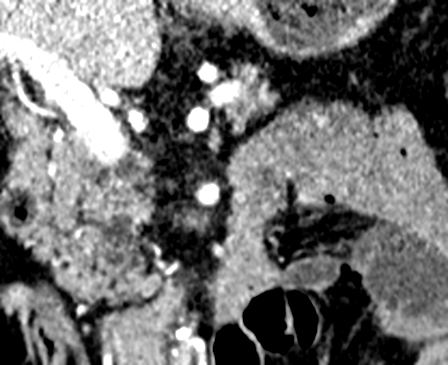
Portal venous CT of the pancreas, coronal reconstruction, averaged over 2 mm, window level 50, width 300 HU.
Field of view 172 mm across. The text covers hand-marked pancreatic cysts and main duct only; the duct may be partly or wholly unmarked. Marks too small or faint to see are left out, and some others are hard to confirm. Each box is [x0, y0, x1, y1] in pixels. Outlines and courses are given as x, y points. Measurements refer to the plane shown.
Description: This plane shows three cysts in the pancreas. They are listed from left to right on the picture. The first measures about 8 x 6 mm. The second measures about 13 x 8 mm. The third measures about 10 x 9 mm. The second measures about 5 HU, against about 85 HU in the tissue around it. The third measures about 20 HU. The edge of the first cyst runs through 100,169 106,170 107,178 100,184 92,184 88,180 87,176 91,172. Outline of the second cyst: 116,216 128,220 128,230 123,236 106,236 98,229 99,222 101,219 110,219. The edge of the third cyst runs through 127,155 130,155 135,159 140,170 132,177 119,177 115,173 115,168 118,162.
Impression: Three pancreatic cysts in this view.